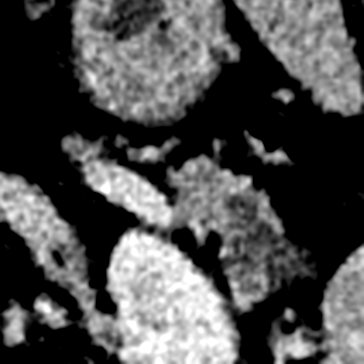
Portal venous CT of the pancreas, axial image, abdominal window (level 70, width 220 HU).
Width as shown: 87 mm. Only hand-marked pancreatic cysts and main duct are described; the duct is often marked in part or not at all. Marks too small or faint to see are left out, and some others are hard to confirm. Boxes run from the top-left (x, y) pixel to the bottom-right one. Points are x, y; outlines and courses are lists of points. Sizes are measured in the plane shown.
{"cysts": "This slice shows a cystic lesion in the pancreas, about 28 x 12 mm.", "measurements": "It measures about 15 HU.", "position": "Outline of the cyst: 232,196 251,201 255,205 258,220 267,224 276,236 302,245 310,253 316,272 312,276 298,277 290,283 283,282 274,287 261,267 249,271 238,267 234,257 234,241 245,234 246,227 241,222 238,211 230,209 226,205 227,199.", "impression": "28 mm cystic lesion in the pancreas."}